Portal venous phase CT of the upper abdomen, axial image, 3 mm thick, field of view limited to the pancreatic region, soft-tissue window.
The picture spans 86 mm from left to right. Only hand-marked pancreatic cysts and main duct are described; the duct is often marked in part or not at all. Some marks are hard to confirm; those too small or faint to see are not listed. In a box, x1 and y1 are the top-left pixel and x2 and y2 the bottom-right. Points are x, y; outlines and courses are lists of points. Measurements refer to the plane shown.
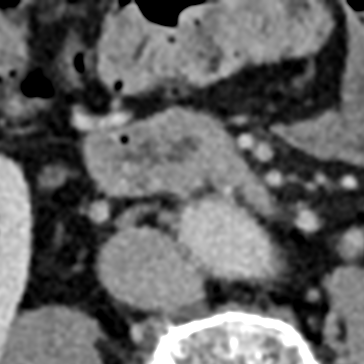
Findings: There is a pancreatic cyst, measuring about 8 x 5 mm on this slice. Outline of the cyst: 186,136 193,137 198,141 196,148 179,160 169,160 167,156 171,143.
Conclusion: Cyst in the pancreas.